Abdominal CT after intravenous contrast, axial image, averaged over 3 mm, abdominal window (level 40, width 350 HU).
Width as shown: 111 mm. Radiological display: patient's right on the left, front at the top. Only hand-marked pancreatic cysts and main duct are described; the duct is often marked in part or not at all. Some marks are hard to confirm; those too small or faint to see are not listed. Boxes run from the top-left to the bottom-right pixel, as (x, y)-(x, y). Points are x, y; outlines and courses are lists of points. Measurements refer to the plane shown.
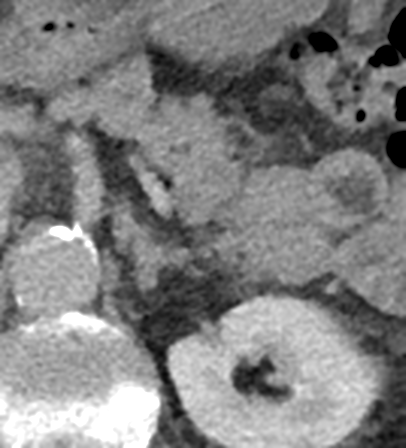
Description: The main pancreatic duct is cut across, about 3 mm in caliber. Main duct: (146, 119).
Conclusion: Main pancreatic duct up to about 3 mm in this view.